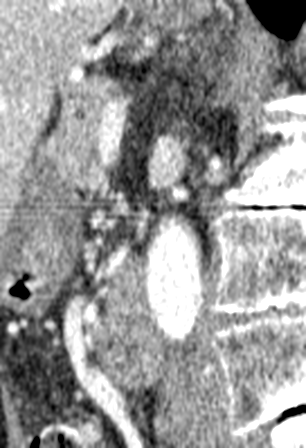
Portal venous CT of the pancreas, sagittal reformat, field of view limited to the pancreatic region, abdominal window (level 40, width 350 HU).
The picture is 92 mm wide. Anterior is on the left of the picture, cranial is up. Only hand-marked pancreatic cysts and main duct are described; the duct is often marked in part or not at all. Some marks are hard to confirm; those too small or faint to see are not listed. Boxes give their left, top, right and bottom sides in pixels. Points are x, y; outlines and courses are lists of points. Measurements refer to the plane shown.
- Cysts: This plane does not pass through a cyst.
- Main duct: The main pancreatic duct is cut across, about 3 mm wide.
- Position: Main duct at (80, 113).
- Impression: Main pancreatic duct up to about 3 mm in this view.